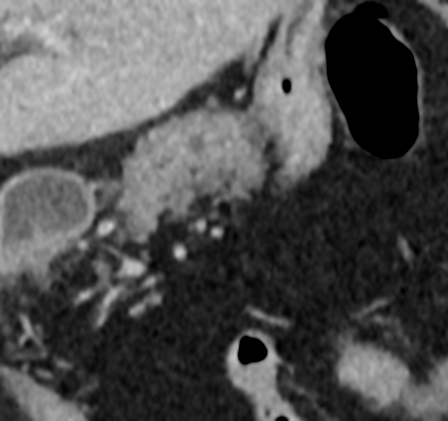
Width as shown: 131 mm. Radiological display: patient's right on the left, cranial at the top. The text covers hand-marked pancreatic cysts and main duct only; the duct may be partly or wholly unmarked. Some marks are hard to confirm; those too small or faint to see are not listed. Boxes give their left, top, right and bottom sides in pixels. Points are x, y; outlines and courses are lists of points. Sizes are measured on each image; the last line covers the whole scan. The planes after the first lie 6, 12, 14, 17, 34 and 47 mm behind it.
CT of the pancreas, series of 7 coronal images, anterior to posterior, soft-tissue window.
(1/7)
This plane shows a cystic lesion in the pancreas, about 5 mm. The main duct crosses this plane, about 2 mm in diameter. Position of the cyst: (196, 141). Position of the main duct: (164, 161).
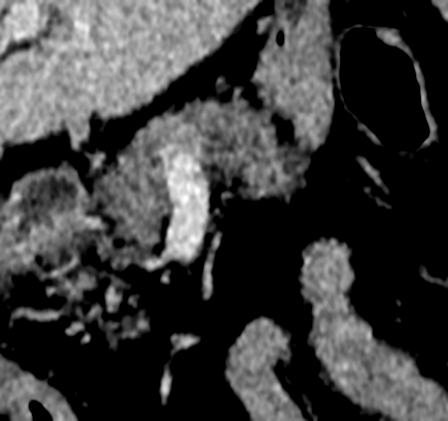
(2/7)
No pancreatic cyst is seen on this plane. The main pancreatic duct is cut across, about 2 mm in diameter. Position of the main duct: (134, 186).
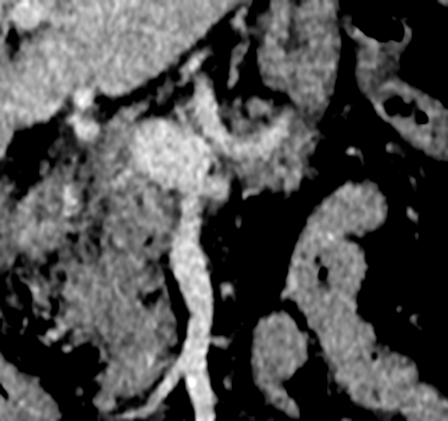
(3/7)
This plane shows a cystic lesion in the pancreas, about 4 mm. The main pancreatic duct is cut across, about 3 mm wide. Cyst at (149, 241). Main duct at (139, 203).
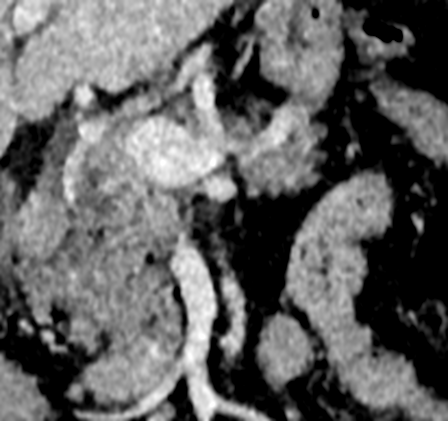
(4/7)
There are two pancreatic cystic lesions in view. They are listed from left to right on the picture. The first measures about 5 mm. The second is about 4 mm. The main duct crosses this plane, about 3 mm wide. Position of the first cyst: (129, 278). Position of the second cyst: (150, 191). Main duct: (137, 217).
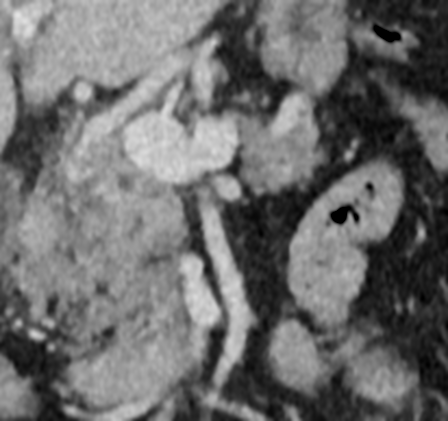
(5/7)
This plane shows a cystic lesion in the pancreas, about 5 mm. The main pancreatic duct is cut across, about 3 mm wide. Cyst: left=118, top=174, right=132, bottom=190. Main duct at (138, 222).
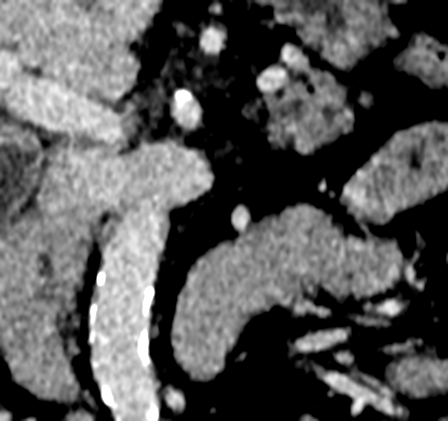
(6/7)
There is a pancreatic cystic lesion, measuring about 6 by 4 mm on this plane. Cyst at left=321, top=104, right=335, bottom=123.
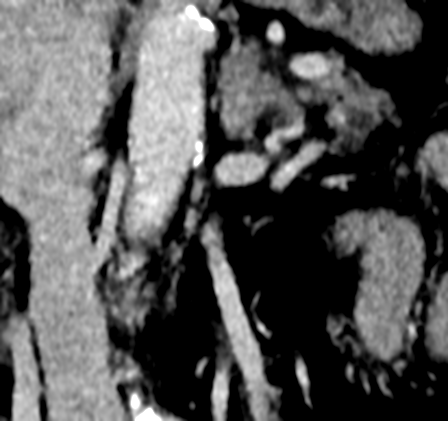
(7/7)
A cystic lesion is seen in the pancreas; it measures about 9 x 7 mm here. The edge of the cyst runs through (350, 106) (357, 109) (365, 109) (369, 113) (372, 122) (367, 129) (363, 131) (351, 129) (347, 122) (347, 110).
IMPRESSION: The largest cystic lesion measures up to 9 mm.